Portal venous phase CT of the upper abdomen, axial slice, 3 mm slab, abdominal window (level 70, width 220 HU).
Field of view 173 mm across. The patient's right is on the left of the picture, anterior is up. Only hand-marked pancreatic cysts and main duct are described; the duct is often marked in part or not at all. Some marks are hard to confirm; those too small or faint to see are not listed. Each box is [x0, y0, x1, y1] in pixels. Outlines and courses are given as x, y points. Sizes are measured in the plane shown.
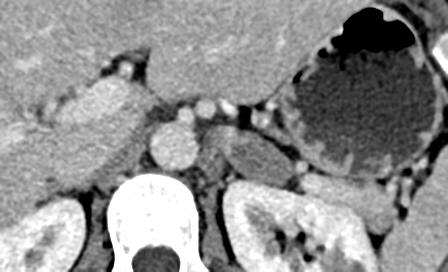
This slice does not pass through a cyst. The main pancreatic duct is cut across, about 14 mm wide. Position of the main duct: (256, 159).